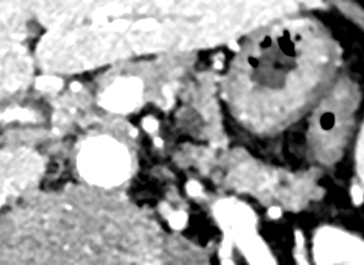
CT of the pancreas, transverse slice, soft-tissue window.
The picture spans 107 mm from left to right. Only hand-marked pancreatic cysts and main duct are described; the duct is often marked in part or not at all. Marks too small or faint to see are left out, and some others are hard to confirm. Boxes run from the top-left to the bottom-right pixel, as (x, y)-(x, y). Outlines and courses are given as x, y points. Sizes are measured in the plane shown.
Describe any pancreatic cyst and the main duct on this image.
There is a pancreatic cyst, measuring about 10 x 8 mm on this slice. It measures about 20 HU. The main duct crosses this plane, about 2 mm in diameter. Cyst: (176, 103)-(205, 134). Main duct at (123, 72).